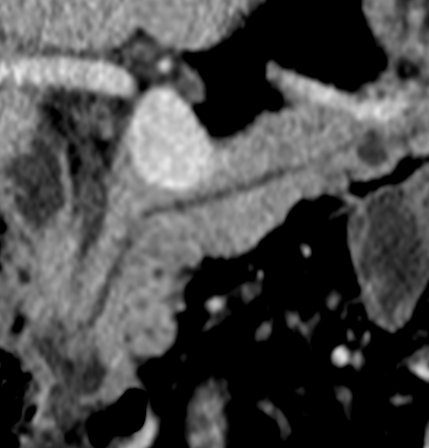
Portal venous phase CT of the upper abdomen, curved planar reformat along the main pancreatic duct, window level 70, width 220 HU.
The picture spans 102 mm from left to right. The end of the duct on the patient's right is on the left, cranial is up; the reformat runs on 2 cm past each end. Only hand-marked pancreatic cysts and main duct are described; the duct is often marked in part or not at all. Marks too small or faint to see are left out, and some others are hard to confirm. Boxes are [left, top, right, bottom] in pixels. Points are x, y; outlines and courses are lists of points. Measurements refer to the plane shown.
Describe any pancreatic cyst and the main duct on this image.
There is a pancreatic cyst, measuring about 8 by 7 mm on this reformat. Its attenuation is about 10 HU. The longest visible stretch of the main duct spans about 55 mm, with three further segments on this reformat; it is about 3 mm in diameter. Outline of the cyst: 369,131 373,131 385,144 388,154 385,160 368,163 358,157 357,147. Course of the first duct segment: 82,326 107,286 121,255 146,215 180,205 225,193. Course of the second duct segment: 242,186 263,180 297,169. Third duct segment at (324, 157). Fourth duct segment: (346, 146).